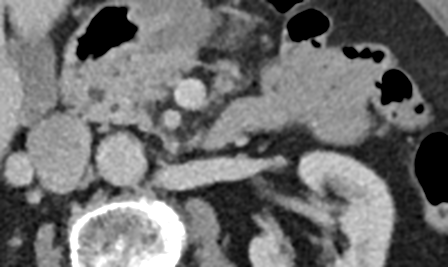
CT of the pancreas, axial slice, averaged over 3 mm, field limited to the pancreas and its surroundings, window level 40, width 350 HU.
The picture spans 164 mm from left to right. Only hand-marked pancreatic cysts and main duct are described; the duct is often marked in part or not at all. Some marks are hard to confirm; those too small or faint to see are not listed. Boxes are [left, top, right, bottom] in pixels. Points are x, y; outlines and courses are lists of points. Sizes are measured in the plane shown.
- Cysts: This slice does not pass through a cyst.
- Main duct: The main duct is cut in two separate segments on this slice, about 3 mm in diameter.
- Position: Position of the first duct segment: (115, 107). Second duct segment at (139, 82).
- Impression: Main duct up to about 3 mm wide where seen.